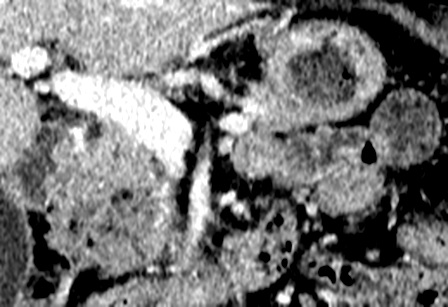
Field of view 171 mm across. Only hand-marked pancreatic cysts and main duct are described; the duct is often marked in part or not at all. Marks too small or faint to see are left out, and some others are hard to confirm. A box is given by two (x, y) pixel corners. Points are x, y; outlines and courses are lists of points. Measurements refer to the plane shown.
CT of the pancreas, coronal reformat, 2 mm slab, field of view limited to the pancreatic region, window level 70, width 220 HU.
- Cysts: No pancreatic cyst is seen on this plane.
- Main duct: The main duct crosses this plane, about 3 mm wide.
- Position: Main duct at (116, 153).
- Impression: Main duct up to about 3 mm wide where seen.